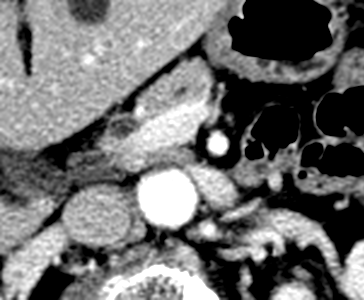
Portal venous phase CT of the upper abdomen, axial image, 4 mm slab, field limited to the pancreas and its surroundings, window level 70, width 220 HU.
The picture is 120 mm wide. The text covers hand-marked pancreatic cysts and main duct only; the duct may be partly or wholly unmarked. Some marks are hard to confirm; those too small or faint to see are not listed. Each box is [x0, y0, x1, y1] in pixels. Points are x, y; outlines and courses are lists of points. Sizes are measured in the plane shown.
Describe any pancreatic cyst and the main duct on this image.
There is a pancreatic cystic lesion, measuring about 10 x 6 mm on this slice. Its attenuation is about 25 HU. Cyst: [111, 119, 136, 137].